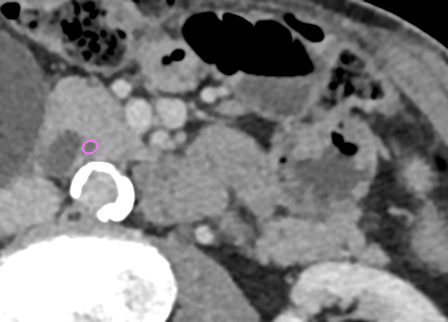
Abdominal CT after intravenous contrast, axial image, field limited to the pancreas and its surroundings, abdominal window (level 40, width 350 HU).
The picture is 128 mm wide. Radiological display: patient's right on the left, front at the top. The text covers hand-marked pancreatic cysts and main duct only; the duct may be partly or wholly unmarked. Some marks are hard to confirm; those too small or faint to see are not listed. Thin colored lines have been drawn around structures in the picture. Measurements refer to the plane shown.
On this image: The pink outline marks the main pancreatic duct. No pancreatic cyst is seen on this slice. The main duct crosses this plane, about 3 mm in caliber.
Summary: Main duct up to about 3 mm wide where seen.